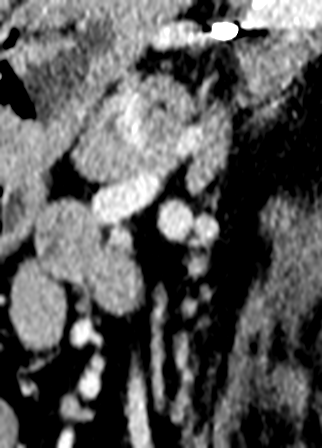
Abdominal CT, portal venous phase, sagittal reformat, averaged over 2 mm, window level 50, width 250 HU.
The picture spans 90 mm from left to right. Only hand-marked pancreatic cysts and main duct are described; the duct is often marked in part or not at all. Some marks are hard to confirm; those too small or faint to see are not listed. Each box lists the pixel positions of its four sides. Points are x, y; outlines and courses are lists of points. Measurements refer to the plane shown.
No pancreatic cyst is seen on this plane. The main duct crosses this plane, about 3 mm wide. Main duct at (111, 127).